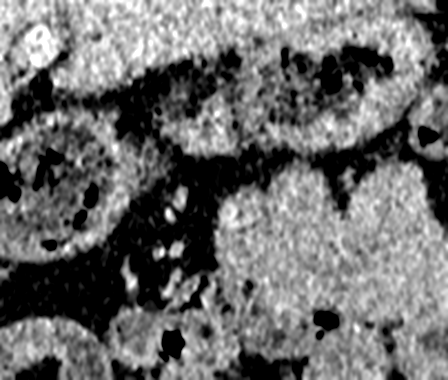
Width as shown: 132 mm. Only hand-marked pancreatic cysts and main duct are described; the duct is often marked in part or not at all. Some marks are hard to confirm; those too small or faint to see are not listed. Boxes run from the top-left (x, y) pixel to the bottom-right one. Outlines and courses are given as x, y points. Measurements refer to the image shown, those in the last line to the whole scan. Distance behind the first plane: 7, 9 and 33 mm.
Abdominal CT after intravenous contrast, series of 4 coronal images, anterior to posterior, soft-tissue window.
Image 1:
A cystic lesion is seen in the pancreas; it measures about 6 by 4 mm here. Cyst at (148, 161) to (164, 174).
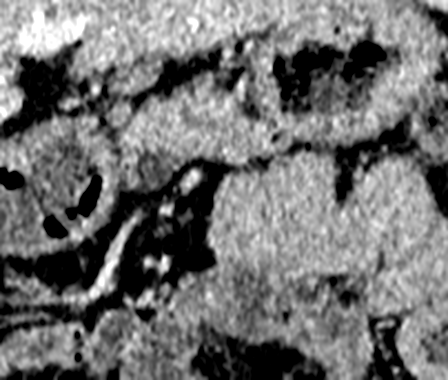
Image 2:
This plane shows a cystic lesion in the pancreas, about 14 by 11 mm. Its attenuation is about 10 HU. Position of the cyst: (136, 149) to (177, 188).
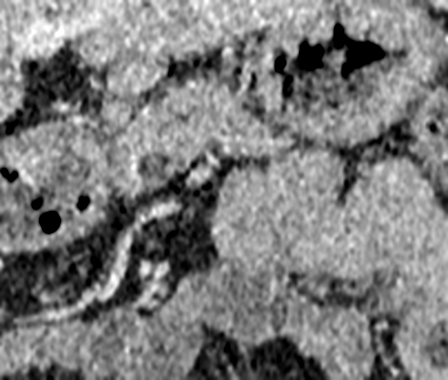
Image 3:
Two pancreatic cystic lesions are seen on this plane. They are listed from left to right on the picture. The first measures about 10 by 8 mm. The second measures about 4 mm. The attenuation of the first is about 5 HU. First cyst at (139, 152) to (171, 180). Second cyst at (184, 119).
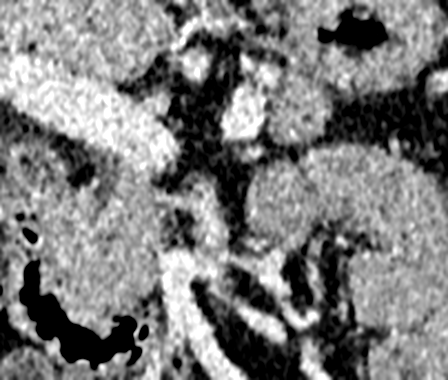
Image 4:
Pancreatic cystic lesion, about 3 mm in this plane. Cyst at (305, 118).
IMPRESSION: Three pancreatic cysts; the largest measures up to 14 mm.